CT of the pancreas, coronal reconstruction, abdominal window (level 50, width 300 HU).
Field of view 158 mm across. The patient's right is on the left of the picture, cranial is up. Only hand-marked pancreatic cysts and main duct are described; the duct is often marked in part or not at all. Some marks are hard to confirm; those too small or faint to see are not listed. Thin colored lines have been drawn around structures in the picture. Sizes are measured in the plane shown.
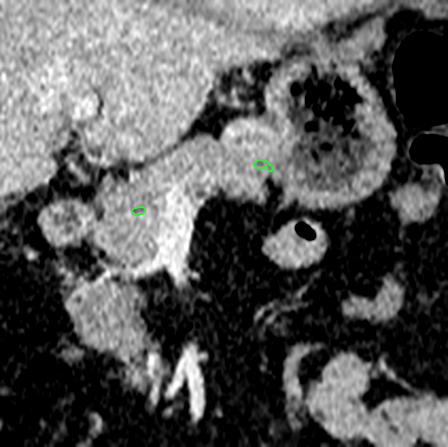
The structure outlined in green is the main pancreatic duct. This plane does not pass through a cyst. The main duct is cut in two separate segments on this plane, about 2 mm in diameter.